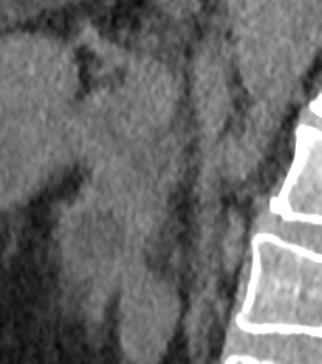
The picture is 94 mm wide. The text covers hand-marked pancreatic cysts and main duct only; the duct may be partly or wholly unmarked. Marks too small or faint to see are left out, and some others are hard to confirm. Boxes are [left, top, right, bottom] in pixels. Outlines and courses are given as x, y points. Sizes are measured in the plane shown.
Contrast-enhanced CT of the pancreas, sagittal reconstruction, averaged over 2 mm, field of view limited to the pancreatic region, soft-tissue window.
Findings: This plane shows a cystic lesion in the pancreas, about 2.0 x 1.9 cm. Its attenuation is about 0 HU. Position of the cyst: [66, 202, 131, 267].
IMPRESSION: Pancreatic cystic lesion.